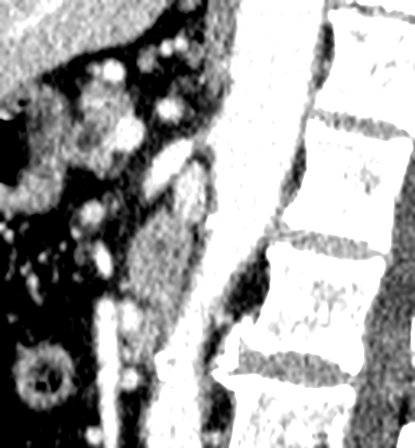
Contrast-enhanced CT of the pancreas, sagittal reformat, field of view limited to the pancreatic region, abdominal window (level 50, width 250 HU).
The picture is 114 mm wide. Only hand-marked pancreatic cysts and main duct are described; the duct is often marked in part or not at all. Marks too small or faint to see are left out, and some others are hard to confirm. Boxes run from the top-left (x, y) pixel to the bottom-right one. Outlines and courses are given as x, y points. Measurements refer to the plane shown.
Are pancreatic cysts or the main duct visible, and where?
This plane shows a cystic lesion in the pancreas, about 8 by 7 mm. Its attenuation is about 10 HU; the surrounding tissue measures about 85 HU. Cyst: (78, 123) to (101, 152).